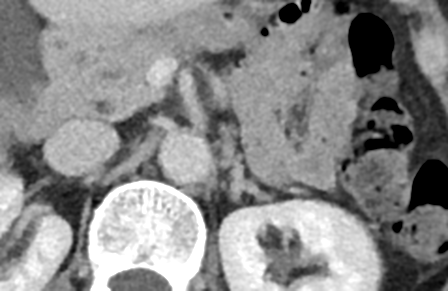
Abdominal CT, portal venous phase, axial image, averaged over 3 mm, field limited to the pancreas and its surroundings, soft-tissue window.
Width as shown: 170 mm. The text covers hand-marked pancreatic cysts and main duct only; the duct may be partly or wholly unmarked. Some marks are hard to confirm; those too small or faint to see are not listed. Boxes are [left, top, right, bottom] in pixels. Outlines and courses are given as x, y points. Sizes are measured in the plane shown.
- Cysts: This slice does not pass through a cyst.
- Main duct: The main duct crosses this plane, about 4 mm in diameter.
- Position: Position of the main duct: (113, 75).
- Impression: Main duct up to about 4 mm wide where seen.